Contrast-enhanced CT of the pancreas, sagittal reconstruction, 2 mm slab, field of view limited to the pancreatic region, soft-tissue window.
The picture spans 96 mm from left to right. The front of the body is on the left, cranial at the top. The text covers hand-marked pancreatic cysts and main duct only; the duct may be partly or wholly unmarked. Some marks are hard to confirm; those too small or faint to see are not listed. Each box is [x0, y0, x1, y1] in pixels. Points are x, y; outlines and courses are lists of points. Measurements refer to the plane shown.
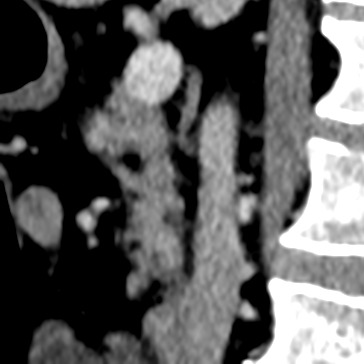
There is a pancreatic cyst, measuring about 10 by 6 mm on this plane. The edge of the cyst runs through 127,140 133,143 144,160 144,167 139,177 133,176 117,159 123,143.